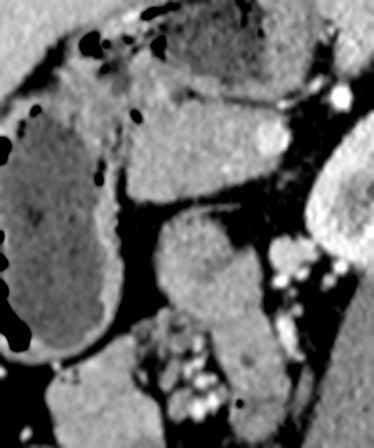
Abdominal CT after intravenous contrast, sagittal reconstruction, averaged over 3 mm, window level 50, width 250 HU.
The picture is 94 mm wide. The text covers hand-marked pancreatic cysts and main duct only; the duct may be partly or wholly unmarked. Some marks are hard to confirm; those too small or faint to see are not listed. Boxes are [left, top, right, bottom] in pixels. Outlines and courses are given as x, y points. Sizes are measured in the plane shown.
This plane does not pass through a cyst. The main pancreatic duct is cut across, about 2 mm wide. Position of the main duct: (194, 159).